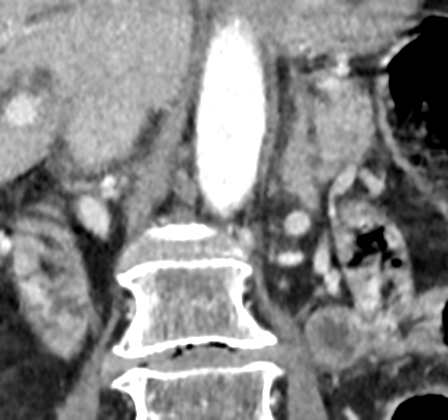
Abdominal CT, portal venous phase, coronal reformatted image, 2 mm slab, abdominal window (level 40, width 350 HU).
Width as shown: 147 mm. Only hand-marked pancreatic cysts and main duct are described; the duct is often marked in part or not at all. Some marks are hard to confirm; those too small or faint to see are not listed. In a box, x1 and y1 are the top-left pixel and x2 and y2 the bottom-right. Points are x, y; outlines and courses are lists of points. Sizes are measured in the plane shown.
- Cysts: This plane does not pass through a cyst.
- Main duct: The main pancreatic duct is cut across, about 3 mm in diameter.
- Position: Position of the main duct: (341, 133).
- Impression: Main duct up to about 3 mm wide where seen.